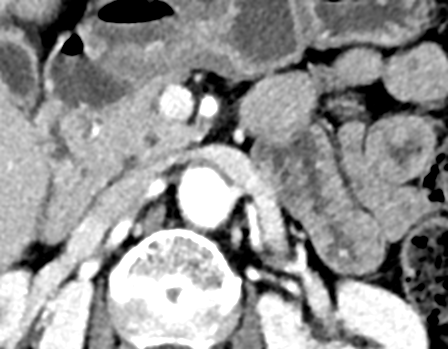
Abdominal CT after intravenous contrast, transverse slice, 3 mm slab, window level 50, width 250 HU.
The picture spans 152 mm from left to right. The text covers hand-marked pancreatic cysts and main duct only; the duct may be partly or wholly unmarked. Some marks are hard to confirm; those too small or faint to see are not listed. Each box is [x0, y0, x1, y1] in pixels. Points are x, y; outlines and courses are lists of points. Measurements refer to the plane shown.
- Cysts: No pancreatic cyst is seen on this slice.
- Main duct: The main pancreatic duct is cut across, about 4 mm in diameter.
- Position: Position of the main duct: (151, 140).
- Impression: Main pancreatic duct up to about 4 mm in this view.